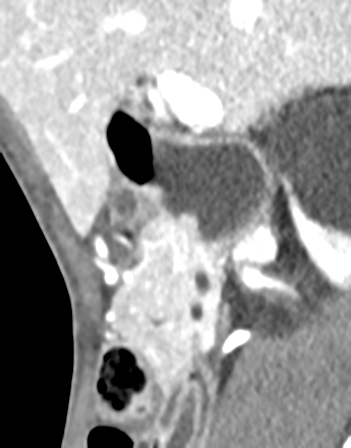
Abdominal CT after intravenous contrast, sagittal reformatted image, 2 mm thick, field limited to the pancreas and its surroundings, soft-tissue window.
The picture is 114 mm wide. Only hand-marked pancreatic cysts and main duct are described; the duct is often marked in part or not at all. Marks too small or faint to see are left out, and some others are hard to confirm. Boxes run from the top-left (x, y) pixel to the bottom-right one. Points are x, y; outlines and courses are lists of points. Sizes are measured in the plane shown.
No pancreatic cyst is seen on this plane. The main pancreatic duct is cut across, about 5 mm wide. Position of the main duct: (196, 311).